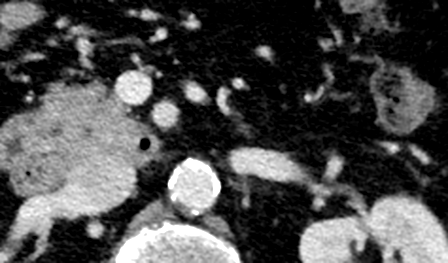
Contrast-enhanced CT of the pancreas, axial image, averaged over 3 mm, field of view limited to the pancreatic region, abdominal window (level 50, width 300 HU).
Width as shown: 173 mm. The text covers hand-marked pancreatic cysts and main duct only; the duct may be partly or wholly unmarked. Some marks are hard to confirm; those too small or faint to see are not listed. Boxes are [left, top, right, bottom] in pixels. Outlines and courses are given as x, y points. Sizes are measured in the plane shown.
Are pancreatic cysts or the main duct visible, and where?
This slice does not pass through a cyst. The main duct crosses this plane, about 3 mm wide. Main duct at (88, 130).